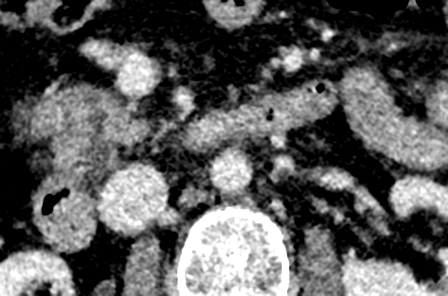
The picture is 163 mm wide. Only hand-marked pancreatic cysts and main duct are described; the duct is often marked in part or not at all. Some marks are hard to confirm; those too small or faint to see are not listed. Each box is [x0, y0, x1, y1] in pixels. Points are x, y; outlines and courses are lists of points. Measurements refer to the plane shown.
Portal venous CT of the pancreas, axial image, averaged over 3 mm, window level 50, width 250 HU.
{"cysts": "A single pancreatic lesion appears as three separate cystic areas that join on other planes. They are listed from left to right, the upper first where one lies above another. The first measures about 4 mm. The second is about 8 by 7 mm. The third is about 17 by 8 mm. The second and third lie within 3 mm of each other; together they span about 26 x 10 mm.", "position": "First part: (92, 100). Second part: [88, 110, 106, 131]. Third part at [86, 135, 108, 179].", "impression": "Cystic lesion in the pancreas."}